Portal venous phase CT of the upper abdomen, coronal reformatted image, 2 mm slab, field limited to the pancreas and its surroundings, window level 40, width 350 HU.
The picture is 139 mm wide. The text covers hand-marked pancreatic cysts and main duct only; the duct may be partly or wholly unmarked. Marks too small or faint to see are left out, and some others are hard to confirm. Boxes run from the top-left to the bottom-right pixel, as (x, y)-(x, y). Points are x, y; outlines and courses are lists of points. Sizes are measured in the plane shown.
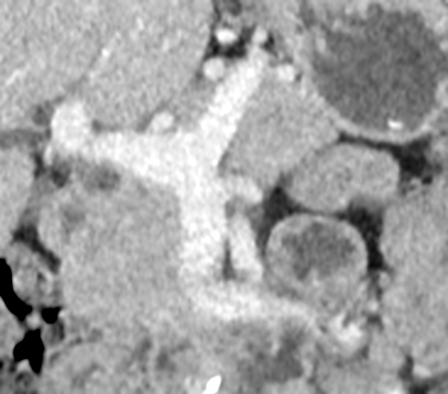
- Main duct: The main duct crosses this plane, about 3 mm in diameter.
- Position: Position of the main duct: (143, 191).
- Impression: Main pancreatic duct up to about 3 mm in this view.